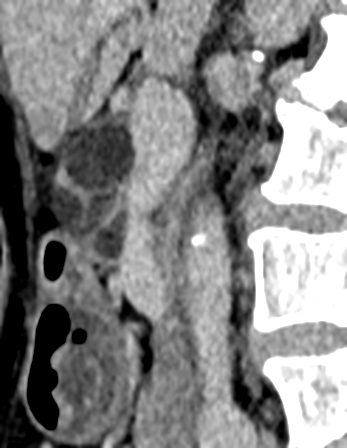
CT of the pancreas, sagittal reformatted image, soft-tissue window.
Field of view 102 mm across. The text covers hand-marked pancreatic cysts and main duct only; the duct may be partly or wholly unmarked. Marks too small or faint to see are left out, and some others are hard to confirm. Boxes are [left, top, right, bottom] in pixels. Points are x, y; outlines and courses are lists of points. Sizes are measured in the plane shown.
One pancreatic cystic lesion appears as two separate parts on this plane. From left to right on the picture: The first measures about 33 x 19 mm. The second measures about 13 by 8 mm. The first and second are under 3 mm apart and together measure about 38 x 25 mm. First part: [54, 129, 134, 233]. Second part: [96, 216, 125, 257].